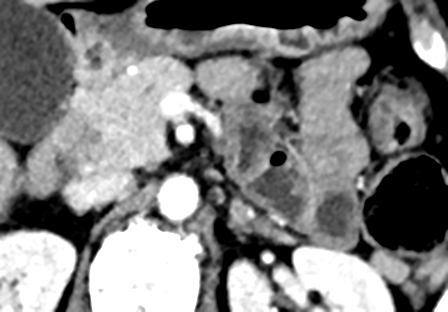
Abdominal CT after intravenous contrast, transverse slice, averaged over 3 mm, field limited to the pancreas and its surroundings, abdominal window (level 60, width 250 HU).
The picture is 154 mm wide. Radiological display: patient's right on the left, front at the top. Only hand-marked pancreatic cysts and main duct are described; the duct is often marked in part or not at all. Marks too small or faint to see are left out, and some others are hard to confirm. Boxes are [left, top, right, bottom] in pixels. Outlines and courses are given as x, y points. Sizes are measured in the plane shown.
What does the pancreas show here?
No pancreatic cyst is seen on this slice. The main pancreatic duct is cut across, about 3 mm wide. Main duct at (148, 89).